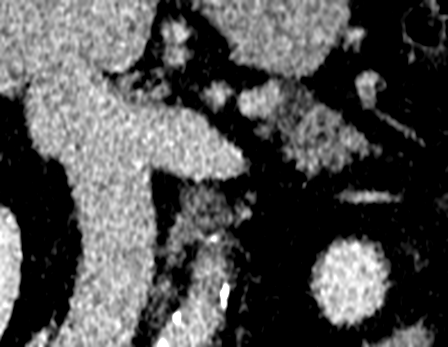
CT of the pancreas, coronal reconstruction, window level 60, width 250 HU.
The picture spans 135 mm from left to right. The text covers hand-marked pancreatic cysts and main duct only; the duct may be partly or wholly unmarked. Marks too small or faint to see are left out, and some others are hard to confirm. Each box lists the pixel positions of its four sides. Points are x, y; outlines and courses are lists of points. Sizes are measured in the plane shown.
This plane shows a cyst in the pancreas, about 13 x 11 mm. It measures about 0 HU. Cyst: left=275, top=87, right=309, bottom=127.